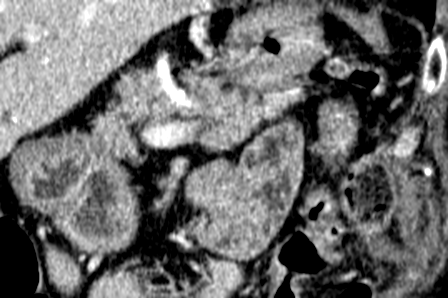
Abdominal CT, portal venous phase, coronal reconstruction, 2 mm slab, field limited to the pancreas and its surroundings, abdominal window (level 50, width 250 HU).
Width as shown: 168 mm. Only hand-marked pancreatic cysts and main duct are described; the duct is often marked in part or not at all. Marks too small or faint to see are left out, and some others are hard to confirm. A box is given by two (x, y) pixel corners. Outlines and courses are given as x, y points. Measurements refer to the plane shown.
{"main duct": "The main duct crosses this plane, about 3 mm in caliber.", "position": "Main duct at (124, 115).", "impression": "Main pancreatic duct up to about 3 mm in this view."}